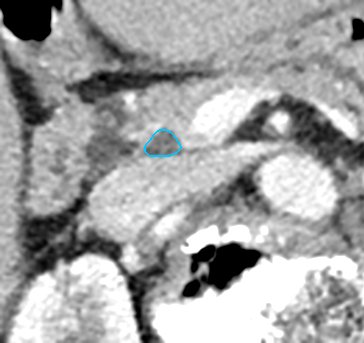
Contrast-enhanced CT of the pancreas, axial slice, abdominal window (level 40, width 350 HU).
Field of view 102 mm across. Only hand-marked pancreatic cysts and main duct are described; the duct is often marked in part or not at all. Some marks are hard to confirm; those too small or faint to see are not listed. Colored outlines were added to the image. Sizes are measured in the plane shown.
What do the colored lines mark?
The blue outline marks a pancreatic cyst. Pancreatic cystic lesion, about 10 by 7 mm in this plane. Its attenuation is about 35 HU.